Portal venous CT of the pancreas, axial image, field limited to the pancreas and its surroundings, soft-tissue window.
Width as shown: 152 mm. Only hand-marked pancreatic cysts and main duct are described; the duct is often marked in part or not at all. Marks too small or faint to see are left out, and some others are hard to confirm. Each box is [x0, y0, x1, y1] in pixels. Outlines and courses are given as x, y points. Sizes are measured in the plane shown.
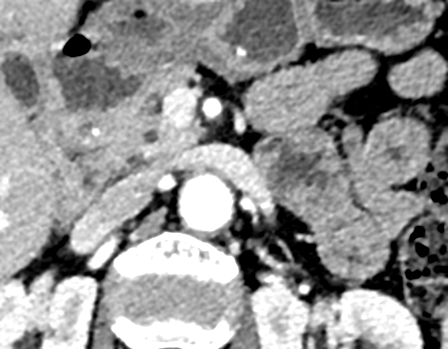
FINDINGS: No pancreatic cyst is seen on this slice. The main duct crosses this plane, about 4 mm wide. Position of the main duct: (150, 136).
IMPRESSION: Main duct up to about 4 mm wide where seen.